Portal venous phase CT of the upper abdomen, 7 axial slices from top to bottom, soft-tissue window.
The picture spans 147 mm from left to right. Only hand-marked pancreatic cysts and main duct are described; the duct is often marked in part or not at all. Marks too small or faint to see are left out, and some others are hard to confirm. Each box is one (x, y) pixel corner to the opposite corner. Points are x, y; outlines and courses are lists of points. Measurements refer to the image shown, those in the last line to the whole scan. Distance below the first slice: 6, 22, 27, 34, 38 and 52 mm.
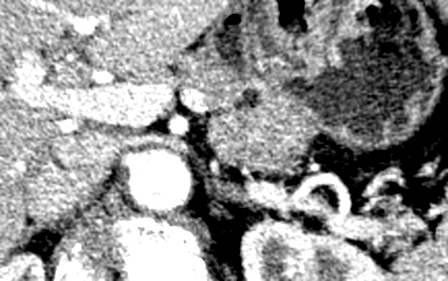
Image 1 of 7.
Pancreatic cystic lesion, about 9 x 6 mm in this plane. The main pancreatic duct is cut across, about 3 mm in diameter. Outline of the cyst: 249,88 254,89 257,92 257,103 254,106 237,108 235,106 236,102 242,98 243,92. Main duct at (174, 68).
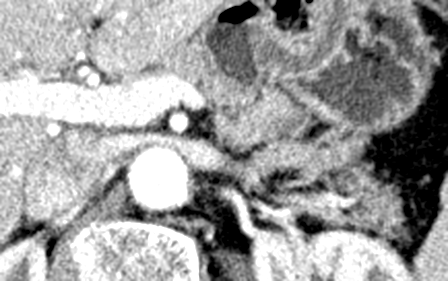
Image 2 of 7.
The main duct crosses this plane, about 3 mm in caliber. Main duct: (149, 67).
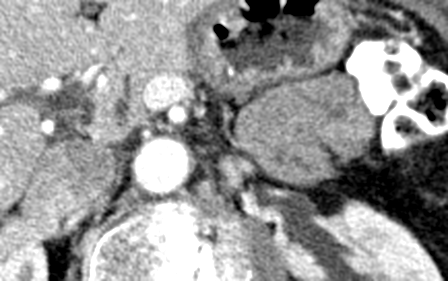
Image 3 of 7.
This slice does not pass through a cyst. The main duct crosses this plane, about 4 mm in caliber. Main duct at (120, 106).
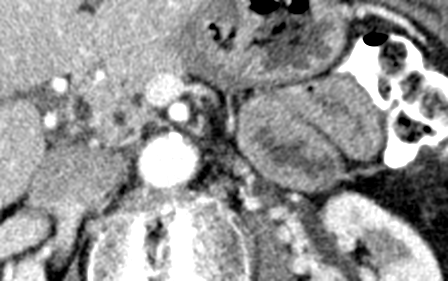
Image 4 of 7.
This slice shows a cystic lesion in the pancreas, about 5 mm. The main pancreatic duct is cut across, about 4 mm in caliber. Cyst: (137, 98). Main duct: (119, 117).
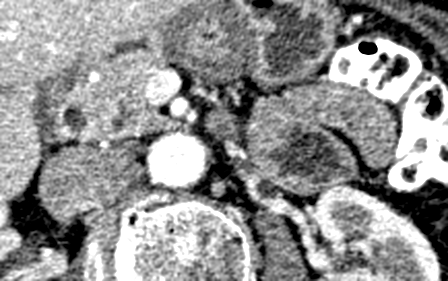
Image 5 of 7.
This slice does not pass through a cyst. The main pancreatic duct is cut across, about 3 mm in caliber. Position of the main duct: (117, 123).
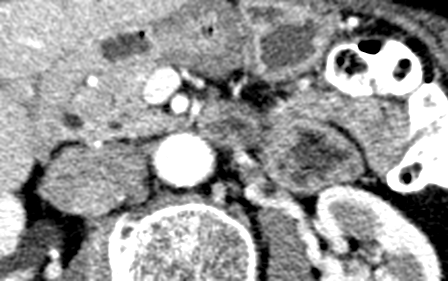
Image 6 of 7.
This slice does not pass through a cyst. The main pancreatic duct is cut across, about 3 mm in diameter. Main duct: (115, 125).
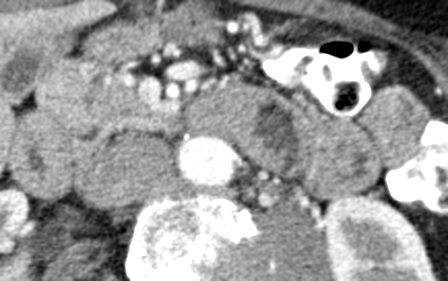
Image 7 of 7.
This slice does not pass through a cyst. The main duct crosses this plane, about 3 mm wide. Main duct at (95, 130).
Impression: Two cystic lesions of the pancreas, the largest 13 mm. The main duct measures up to about 4 mm.